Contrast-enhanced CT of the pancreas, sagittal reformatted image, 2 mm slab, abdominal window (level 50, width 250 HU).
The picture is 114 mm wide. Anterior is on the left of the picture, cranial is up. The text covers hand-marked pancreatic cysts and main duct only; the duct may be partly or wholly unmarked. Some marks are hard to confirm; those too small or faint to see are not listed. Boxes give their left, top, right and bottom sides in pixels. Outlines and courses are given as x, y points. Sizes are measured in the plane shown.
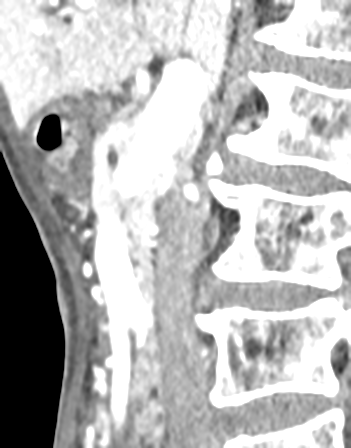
- Cysts: This plane does not pass through a cyst.
- Main duct: The main duct crosses this plane, about 3 mm in caliber.
- Position: Position of the main duct: (112, 152).
- Impression: Main pancreatic duct up to about 3 mm in this view.